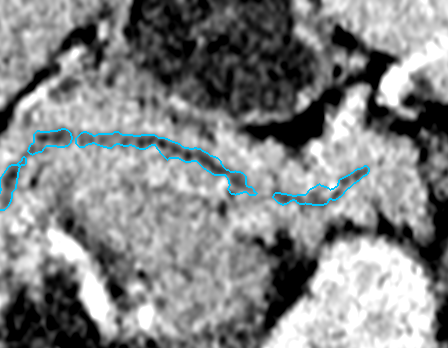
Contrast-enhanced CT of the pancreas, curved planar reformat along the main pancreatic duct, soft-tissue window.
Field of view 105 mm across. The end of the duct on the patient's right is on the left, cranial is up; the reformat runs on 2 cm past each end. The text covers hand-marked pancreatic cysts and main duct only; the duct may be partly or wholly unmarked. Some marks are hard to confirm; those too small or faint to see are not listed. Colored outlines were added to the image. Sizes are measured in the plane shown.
The blue outline marks the main pancreatic duct. The main pancreatic duct can be followed for about 45 mm in one stretch, and three shorter segments are also cut; it is about 3 mm in diameter.